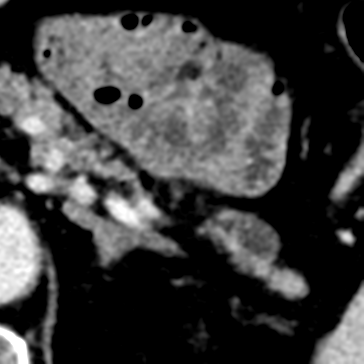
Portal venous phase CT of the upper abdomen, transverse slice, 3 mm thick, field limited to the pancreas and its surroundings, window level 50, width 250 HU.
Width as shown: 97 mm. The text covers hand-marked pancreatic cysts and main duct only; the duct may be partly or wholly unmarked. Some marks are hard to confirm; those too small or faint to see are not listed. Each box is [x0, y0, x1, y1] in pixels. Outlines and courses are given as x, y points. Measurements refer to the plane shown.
- Cysts: Pancreatic cystic lesion, about 12 x 9 mm in this plane.
- Measurements: Its attenuation is about 10 HU.
- Position: The edge of the cyst runs through 256,220 261,220 270,225 278,235 276,252 269,259 262,259 248,252 240,245 237,239 237,232.
- Impression: Pancreatic cystic lesion.